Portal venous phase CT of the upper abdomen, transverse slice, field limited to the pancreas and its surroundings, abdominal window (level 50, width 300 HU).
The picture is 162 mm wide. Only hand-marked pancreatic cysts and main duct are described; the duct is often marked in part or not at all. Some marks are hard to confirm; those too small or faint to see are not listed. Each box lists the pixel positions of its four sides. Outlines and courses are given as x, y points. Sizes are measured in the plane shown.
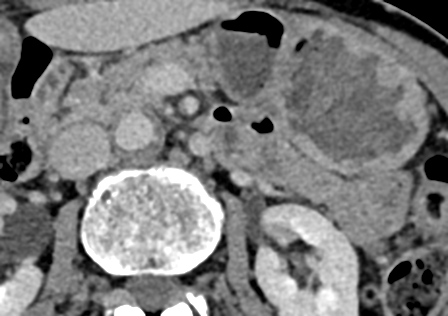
On this image: This slice does not pass through a cyst. The main duct crosses this plane, about 2 mm in diameter. Main duct: (149, 62).
IMPRESSION: Main duct up to about 2 mm wide where seen.